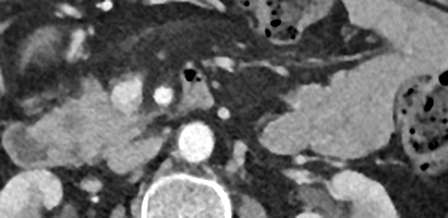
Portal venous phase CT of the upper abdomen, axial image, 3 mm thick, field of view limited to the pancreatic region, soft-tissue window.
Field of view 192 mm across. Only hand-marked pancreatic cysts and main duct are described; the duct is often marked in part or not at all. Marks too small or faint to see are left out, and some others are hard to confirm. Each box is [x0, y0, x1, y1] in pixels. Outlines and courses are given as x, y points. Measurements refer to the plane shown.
On this image: This slice shows a cystic lesion in the pancreas, about 11 by 8 mm. Its attenuation is about 40 HU. It lies about 12 mm from the main duct. The main duct crosses this plane, about 2 mm in caliber. Cyst: [58, 114, 81, 131]. Main duct at (104, 146).
Impression: Pancreatic cystic lesion. Main pancreatic duct up to about 2 mm in this view.